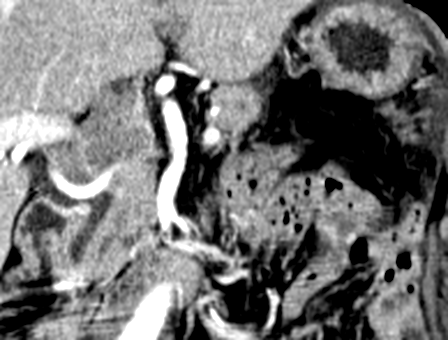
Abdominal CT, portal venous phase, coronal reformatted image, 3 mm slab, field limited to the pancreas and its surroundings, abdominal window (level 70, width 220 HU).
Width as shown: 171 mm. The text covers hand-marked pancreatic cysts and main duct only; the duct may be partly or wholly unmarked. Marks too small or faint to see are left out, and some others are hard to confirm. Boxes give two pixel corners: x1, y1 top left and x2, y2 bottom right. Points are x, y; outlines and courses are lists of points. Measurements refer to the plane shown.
- Main duct: The main pancreatic duct meets this plane in two places, about 3 mm wide.
- Position: First duct segment: (91, 222). Second duct segment at (241, 105).
- Impression: Main pancreatic duct up to about 3 mm in this view.